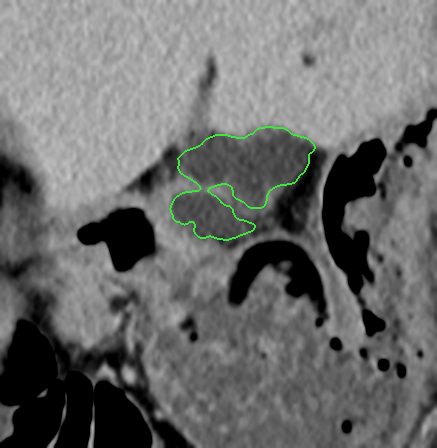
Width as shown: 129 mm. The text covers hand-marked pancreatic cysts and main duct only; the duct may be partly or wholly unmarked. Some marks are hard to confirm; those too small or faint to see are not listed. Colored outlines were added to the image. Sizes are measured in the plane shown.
Portal venous CT of the pancreas, coronal reformat, 2 mm slab, field of view limited to the pancreatic region, window level 60, width 250 HU.
{"outlines": "The structure outlined in green is a cystic lesion of the pancreas.", "cysts": "Pancreatic cystic lesion, about 4.6 x 2.9 cm in this plane.", "impression": "Cystic lesion in the pancreas."}